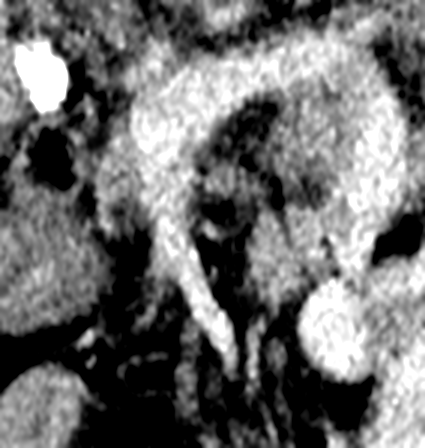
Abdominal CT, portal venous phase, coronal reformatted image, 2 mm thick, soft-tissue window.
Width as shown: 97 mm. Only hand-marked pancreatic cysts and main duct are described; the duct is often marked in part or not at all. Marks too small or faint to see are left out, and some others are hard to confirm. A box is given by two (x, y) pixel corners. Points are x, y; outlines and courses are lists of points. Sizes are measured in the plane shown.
Findings: A cyst is seen in the pancreas; it measures about 8 mm here. It measures about 20 HU. Outline of the cyst: (128, 193) (133, 194) (136, 198) (146, 218) (137, 227) (121, 228) (115, 223) (111, 211) (118, 200).
Conclusion: Pancreatic cyst.